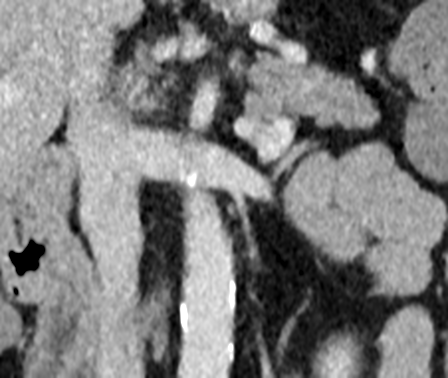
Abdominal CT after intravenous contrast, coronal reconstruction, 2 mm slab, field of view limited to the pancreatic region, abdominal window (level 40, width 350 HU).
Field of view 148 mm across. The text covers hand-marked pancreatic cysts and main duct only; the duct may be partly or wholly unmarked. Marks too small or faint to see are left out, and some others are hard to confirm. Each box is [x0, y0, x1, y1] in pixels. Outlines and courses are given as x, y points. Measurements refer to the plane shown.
{"cysts": "No pancreatic cyst is seen on this plane.", "main duct": "The main pancreatic duct is cut across, about 2 mm wide.", "position": "Main duct at (322, 95).", "impression": "Main duct up to about 2 mm wide where seen."}